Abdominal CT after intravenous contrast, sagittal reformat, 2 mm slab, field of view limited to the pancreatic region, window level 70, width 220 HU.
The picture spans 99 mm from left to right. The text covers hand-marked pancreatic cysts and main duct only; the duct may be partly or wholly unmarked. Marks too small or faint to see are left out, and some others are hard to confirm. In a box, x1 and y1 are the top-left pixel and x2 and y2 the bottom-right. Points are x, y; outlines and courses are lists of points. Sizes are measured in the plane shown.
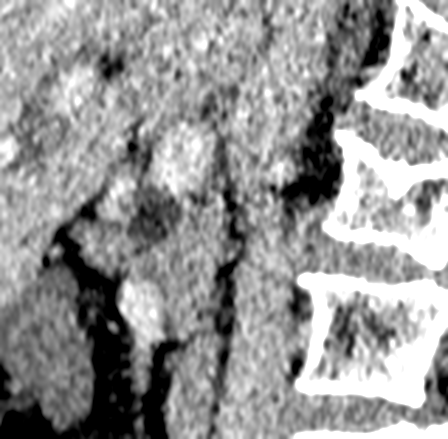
On this image: A cyst is seen in the pancreas; it measures about 13 mm here. Its attenuation is about 15 HU; the surrounding tissue measures about 90 HU. Cyst: x1=126 y1=186 x2=181 y2=239.
Conclusion: Cyst in the pancreas.